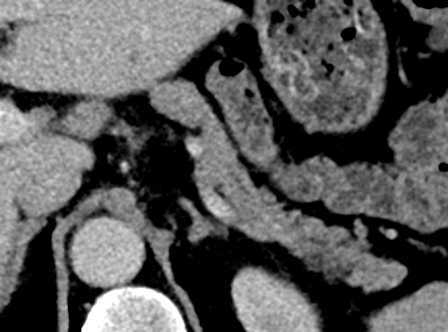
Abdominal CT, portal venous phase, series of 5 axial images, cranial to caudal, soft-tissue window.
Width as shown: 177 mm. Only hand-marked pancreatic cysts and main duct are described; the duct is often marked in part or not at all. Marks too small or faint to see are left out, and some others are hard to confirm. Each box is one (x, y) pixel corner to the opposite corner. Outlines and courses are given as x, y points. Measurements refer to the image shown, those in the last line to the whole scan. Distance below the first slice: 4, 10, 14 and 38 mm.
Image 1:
The main pancreatic duct runs in this plane for about 11 mm, about 3 mm wide. The main duct runs through 232,174 245,191.
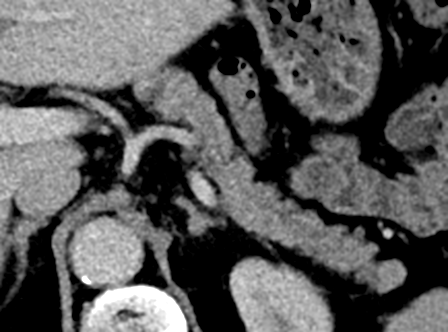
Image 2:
This slice shows a cyst in the pancreas, about 10 x 6 mm. The main duct crosses this plane, about 2 mm in diameter. Cyst: (144, 86) to (161, 108). Main duct at (278, 212).
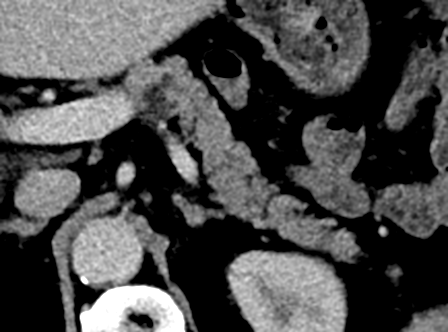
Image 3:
A cyst is seen in the pancreas; it measures about 20 x 14 mm here. The main pancreatic duct is cut across, about 2 mm in caliber. Cyst at (142, 73) to (175, 121). Main duct: (181, 90).
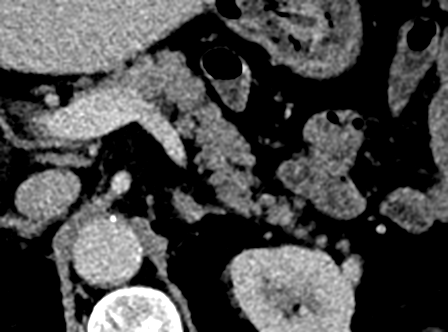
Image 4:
Pancreatic cyst, about 11 x 6 mm in this plane. The edge of the cyst runs through 161,93 164,93 166,101 173,106 173,112 169,115 163,114 160,108 151,99 152,97.
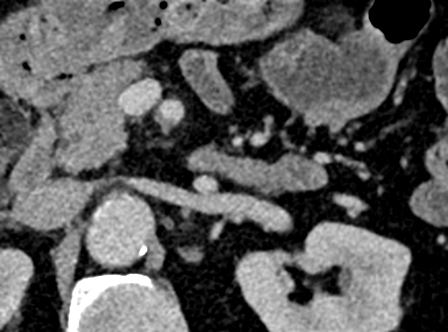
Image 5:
This slice shows a cyst in the pancreas, about 5 mm. Cyst at (82, 112) to (94, 123).
IMPRESSION: Two pancreatic cysts; the largest measures up to 22 mm. The main duct measures up to about 3 mm.